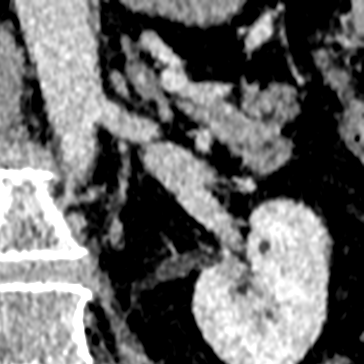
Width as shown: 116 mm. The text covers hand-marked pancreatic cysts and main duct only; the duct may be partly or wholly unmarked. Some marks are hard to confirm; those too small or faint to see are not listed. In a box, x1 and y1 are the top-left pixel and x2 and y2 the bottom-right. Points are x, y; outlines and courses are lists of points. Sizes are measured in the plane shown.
Abdominal CT, portal venous phase, coronal reformatted image, abdominal window (level 50, width 250 HU).
{"cysts": "A cystic lesion is seen in the pancreas; it measures about 4 mm here.", "position": "Position of the cyst: (268, 144).", "impression": "Pancreatic cystic lesion."}